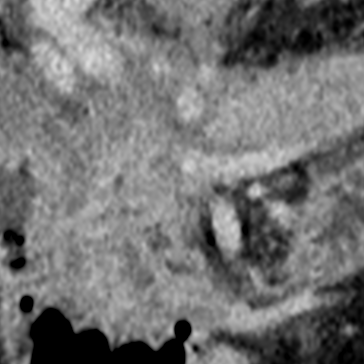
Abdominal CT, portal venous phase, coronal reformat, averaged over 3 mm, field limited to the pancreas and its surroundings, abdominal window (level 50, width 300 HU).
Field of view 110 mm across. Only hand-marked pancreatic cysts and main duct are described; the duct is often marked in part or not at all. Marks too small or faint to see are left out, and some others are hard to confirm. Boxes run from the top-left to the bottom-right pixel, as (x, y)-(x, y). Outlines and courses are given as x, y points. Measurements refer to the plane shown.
On this image: Three cystic areas are seen in the pancreas on this plane. They are listed from left to right on the picture. The first measures about 4 mm. The second measures about 9 by 4 mm. The third measures about 9 x 5 mm. The first and second are parts of one lesion that join on other planes. First area at (101, 217). Position of the second area: (115, 203)-(143, 216). Position of the third area: (144, 225)-(170, 248).
Conclusion: Two pancreatic cysts in this view.